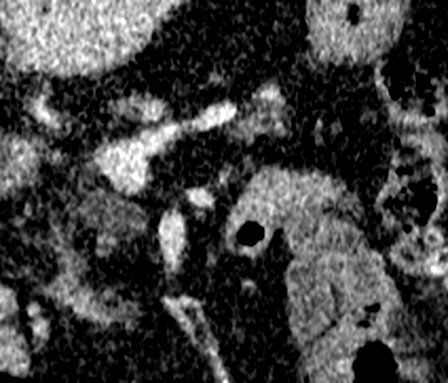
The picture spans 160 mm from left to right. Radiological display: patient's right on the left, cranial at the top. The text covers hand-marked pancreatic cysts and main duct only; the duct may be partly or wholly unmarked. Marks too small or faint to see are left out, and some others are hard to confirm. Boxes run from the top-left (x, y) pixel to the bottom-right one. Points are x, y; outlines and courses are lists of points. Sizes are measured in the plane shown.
Contrast-enhanced CT of the pancreas, coronal reformatted image, field limited to the pancreas and its surroundings, abdominal window (level 50, width 300 HU).
On this image: There is a pancreatic cyst, measuring about 26 by 14 mm on this plane. Its attenuation is about 0 HU. Cyst at (78, 199) to (146, 240).
IMPRESSION: Cyst in the pancreas.